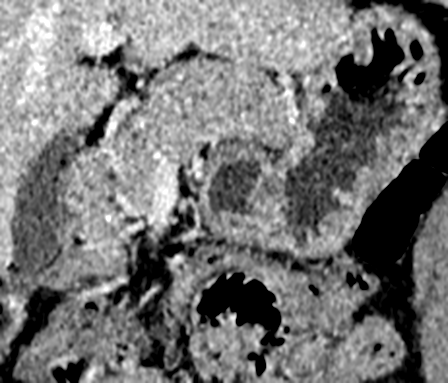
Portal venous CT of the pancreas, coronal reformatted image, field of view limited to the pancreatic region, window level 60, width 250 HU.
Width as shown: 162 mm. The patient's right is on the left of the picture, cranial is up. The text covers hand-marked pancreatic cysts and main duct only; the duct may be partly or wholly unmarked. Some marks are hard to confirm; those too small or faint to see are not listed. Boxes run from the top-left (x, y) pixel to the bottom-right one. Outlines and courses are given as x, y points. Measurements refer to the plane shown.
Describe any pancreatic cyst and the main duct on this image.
A cystic lesion is seen in the pancreas; it measures about 4 mm here. The main pancreatic duct is cut across, about 3 mm in caliber. Cyst: (134, 136). Main duct: (143, 144).